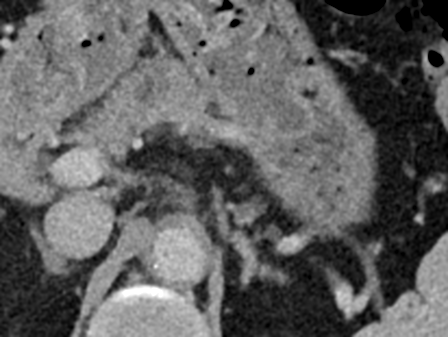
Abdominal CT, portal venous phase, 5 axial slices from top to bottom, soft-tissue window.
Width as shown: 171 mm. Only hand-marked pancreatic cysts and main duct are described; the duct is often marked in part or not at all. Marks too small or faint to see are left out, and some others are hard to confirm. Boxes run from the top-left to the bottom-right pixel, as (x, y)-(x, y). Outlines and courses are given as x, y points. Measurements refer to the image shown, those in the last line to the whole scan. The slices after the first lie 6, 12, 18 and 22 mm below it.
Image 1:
There is a pancreatic cystic lesion, measuring about 1.6 x 1.1 cm on this slice. Position of the cyst: (134, 70)-(168, 106).
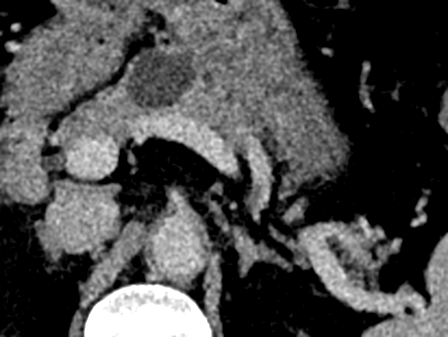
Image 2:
Pancreatic cystic lesion, about 30 x 23 mm in this plane. Cyst: (126, 49)-(195, 110).
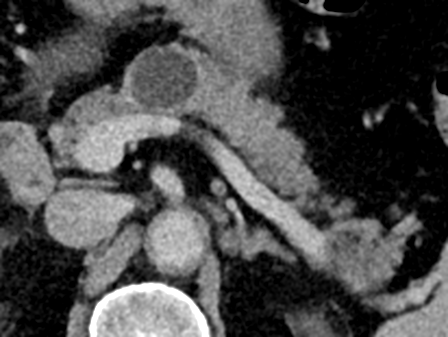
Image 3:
There is a pancreatic cystic lesion, measuring about 2.7 x 2.5 cm on this slice. Position of the cyst: (131, 48)-(197, 113).
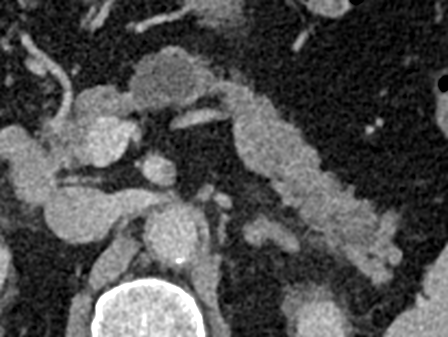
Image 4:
There is a pancreatic cystic lesion, measuring about 26 by 21 mm on this slice. Cyst at (132, 53)-(196, 108).
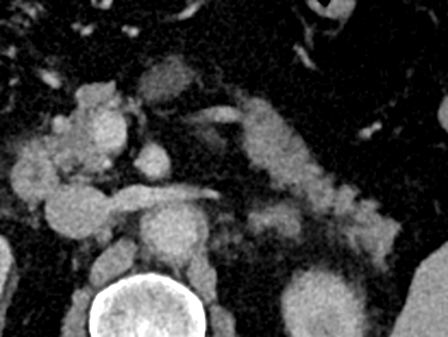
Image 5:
This slice shows a cystic lesion in the pancreas, about 19 x 13 mm. Cyst: (140, 63)-(186, 99).
Impression: One cystic lesion in the pancreas, 32 mm.